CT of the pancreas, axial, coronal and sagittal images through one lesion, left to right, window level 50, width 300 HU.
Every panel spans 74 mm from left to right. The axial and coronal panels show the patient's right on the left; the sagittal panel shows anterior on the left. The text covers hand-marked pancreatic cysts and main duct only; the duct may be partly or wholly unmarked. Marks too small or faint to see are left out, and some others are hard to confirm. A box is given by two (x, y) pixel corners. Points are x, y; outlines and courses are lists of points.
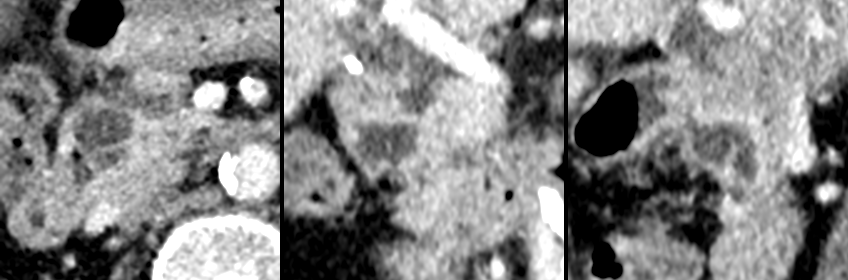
FINDINGS: The three planes cross in a pancreatic cyst. Dimensions on these planes: 17 (transverse) x 15 (AP) x 13 (craniocaudal) mm. It extends beyond these planes, to about 25 mm at its longest. Its attenuation is about 20 HU. Cyst on the axial panel: (71, 108)-(132, 151). Cyst on the coronal panel: (355, 122)-(417, 162). Cyst on the sagittal panel: (682, 112)-(740, 162).
IMPRESSION: 25 mm cyst in the pancreas.